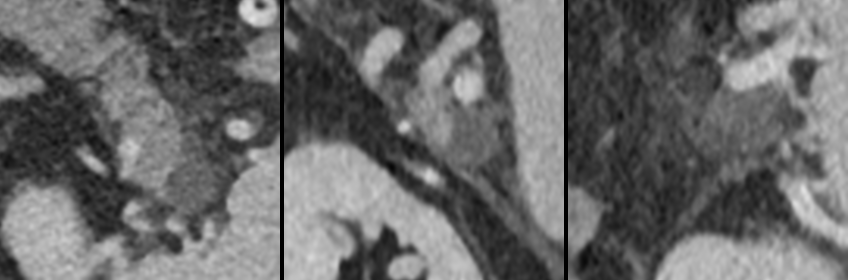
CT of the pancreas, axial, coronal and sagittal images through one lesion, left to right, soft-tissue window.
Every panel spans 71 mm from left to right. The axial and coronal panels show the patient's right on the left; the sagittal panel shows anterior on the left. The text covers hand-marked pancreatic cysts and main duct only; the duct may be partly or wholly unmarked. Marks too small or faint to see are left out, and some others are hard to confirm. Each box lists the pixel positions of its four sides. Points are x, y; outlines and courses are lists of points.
FINDINGS: The three planes cross in a pancreatic cyst. On these planes it measures about 14 mm transverse, 13 mm anteroposterior and 16 mm craniocaudal. It measures about 5 HU. Outline of the cyst on the axial panel: (187, 163) (205, 165) (215, 175) (213, 191) (208, 202) (199, 208) (191, 210) (176, 206) (165, 190) (169, 173) (175, 167). The edge of the cyst on the coronal panel runs through (458, 106) (463, 106) (472, 114) (480, 117) (485, 126) (492, 131) (500, 146) (500, 150) (487, 163) (478, 167) (455, 168) (450, 164) (446, 156) (451, 138) (450, 117). Outline of the cyst on the sagittal panel: (761, 94) (766, 94) (771, 99) (780, 116) (779, 124) (772, 144) (759, 152) (747, 153) (736, 140) (731, 125) (737, 115) (738, 108) (743, 103) (751, 101).
IMPRESSION: Pancreatic cyst, up to 16 mm.